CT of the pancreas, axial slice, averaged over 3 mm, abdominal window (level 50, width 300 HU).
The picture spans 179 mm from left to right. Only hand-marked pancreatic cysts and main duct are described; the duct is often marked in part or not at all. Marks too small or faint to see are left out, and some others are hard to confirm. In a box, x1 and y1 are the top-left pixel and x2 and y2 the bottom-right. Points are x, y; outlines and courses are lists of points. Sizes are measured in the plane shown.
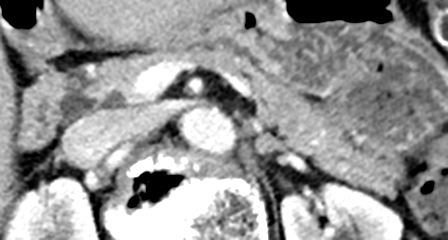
Pancreatic cyst, about 9 x 6 mm in this plane. It measures about 35 HU, against about 130 HU in the tissue around it. The main pancreatic duct is cut across, about 2 mm wide. Outline of the cyst: 111,92 116,92 121,96 124,101 124,103 121,106 103,106 103,101. Position of the main duct: (341, 158).